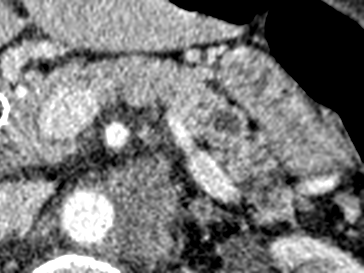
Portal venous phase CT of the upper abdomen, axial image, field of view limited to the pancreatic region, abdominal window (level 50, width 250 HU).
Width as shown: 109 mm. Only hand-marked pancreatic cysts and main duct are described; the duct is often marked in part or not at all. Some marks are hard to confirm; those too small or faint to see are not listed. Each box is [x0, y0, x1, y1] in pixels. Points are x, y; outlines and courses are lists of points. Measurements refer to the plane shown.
Description: This slice shows two cysts in the pancreas. From left to right on the picture: The first is about 9 by 7 mm. The second measures about 12 by 8 mm. The first measures about 10 HU, against about 70 HU in the tissue around it. A 7 mm stretch of the main pancreatic duct lies in the plane, about 2 mm wide. The edge of the first cyst runs through 218,111 228,112 237,118 239,122 238,132 230,133 216,129 213,115. Outline of the second cyst: 271,171 277,172 278,179 276,184 271,188 269,199 266,203 259,200 255,190 246,192 239,187 239,184 248,178 253,179 256,183 264,183 268,179. Course of the main duct: 80,77 91,77.
Impression: Two cystic lesions of the pancreas on this image. Main pancreatic duct up to about 2 mm in this view.